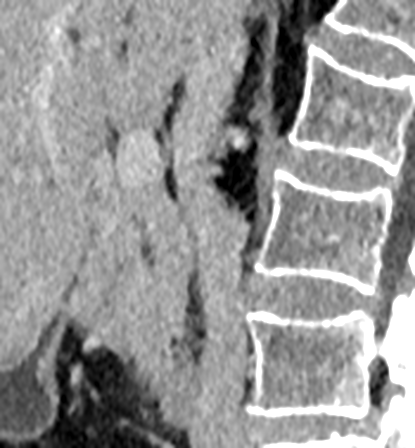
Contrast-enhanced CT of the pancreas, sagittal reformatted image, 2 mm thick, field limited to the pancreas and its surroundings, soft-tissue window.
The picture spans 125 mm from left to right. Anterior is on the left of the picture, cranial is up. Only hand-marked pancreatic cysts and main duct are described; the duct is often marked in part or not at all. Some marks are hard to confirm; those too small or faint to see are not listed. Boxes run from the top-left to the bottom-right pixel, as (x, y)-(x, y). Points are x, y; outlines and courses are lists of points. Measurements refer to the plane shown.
Description: This plane does not pass through a cyst. The main pancreatic duct meets this plane in two places, about 4 mm in diameter. First duct segment: (141, 224). Second duct segment: (146, 249).
Impression: Main pancreatic duct up to about 4 mm in this view.